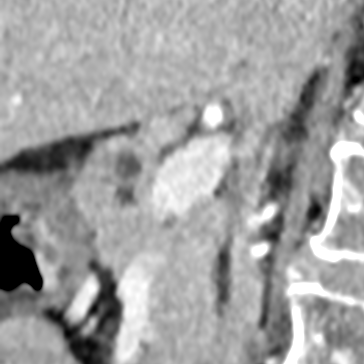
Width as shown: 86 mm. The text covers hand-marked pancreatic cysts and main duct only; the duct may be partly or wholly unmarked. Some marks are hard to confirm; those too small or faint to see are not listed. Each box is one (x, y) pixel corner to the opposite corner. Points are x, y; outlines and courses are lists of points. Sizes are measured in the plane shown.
CT of the pancreas, sagittal reformatted image, averaged over 2 mm, field limited to the pancreas and its surroundings, window level 50, width 300 HU.
A cyst is seen in the pancreas; it measures about 7 by 6 mm here. The main duct crosses this plane, about 4 mm in diameter. Cyst at (114, 153) to (141, 176). Main duct at (125, 193).